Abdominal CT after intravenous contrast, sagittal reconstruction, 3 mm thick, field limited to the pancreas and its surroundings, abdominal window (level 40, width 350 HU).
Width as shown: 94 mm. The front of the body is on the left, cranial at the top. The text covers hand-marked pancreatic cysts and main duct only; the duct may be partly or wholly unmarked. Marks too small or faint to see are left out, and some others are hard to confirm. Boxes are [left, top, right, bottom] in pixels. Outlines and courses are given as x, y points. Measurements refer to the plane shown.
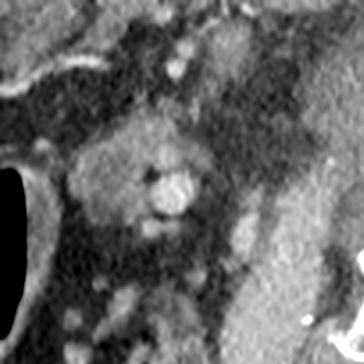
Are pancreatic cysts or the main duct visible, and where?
One pancreatic cyst appears as two separate parts on this plane. They are listed from left to right, the upper first where one lies above another. The first measures about 13 by 10 mm. The second measures about 8 by 6 mm. The attenuation of the first is about 30 HU. The edge of the first part runs through 118,147 124,149 133,169 118,188 101,188 85,172 95,164 99,152. The edge of the second part runs through 90,199 111,204 117,208 108,210 97,222 85,207.